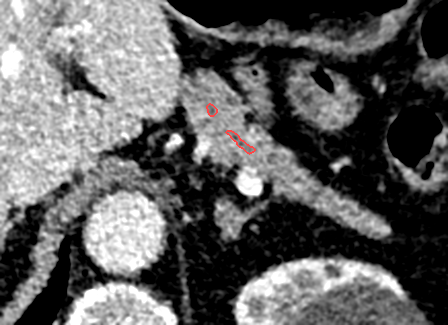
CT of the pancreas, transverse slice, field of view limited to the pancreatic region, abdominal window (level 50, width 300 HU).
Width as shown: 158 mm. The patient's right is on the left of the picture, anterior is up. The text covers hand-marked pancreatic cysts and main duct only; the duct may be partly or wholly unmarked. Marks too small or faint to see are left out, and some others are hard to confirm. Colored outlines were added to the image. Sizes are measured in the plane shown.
On this image: The red outline marks the main pancreatic duct. No pancreatic cyst is seen on this slice. The main pancreatic duct meets this plane in two places, about 3 mm in diameter.
Conclusion: Main pancreatic duct up to about 3 mm in this view.